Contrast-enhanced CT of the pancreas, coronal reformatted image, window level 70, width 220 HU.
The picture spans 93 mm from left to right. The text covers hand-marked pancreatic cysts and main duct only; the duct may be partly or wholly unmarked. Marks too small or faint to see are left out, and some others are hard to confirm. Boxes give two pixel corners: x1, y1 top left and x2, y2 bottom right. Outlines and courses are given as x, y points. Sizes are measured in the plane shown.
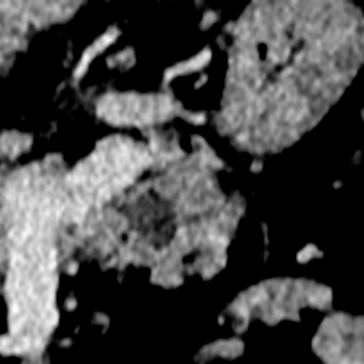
Findings: Pancreatic cystic lesion, about 1.6 x 1.3 cm in this plane. It measures about 10 HU, against about 60 HU in the tissue around it. The main pancreatic duct runs in this plane for about 9 mm, about 2 mm in diameter. The edge of the cyst runs through 149,189 169,200 175,212 176,227 172,238 166,246 160,249 156,249 146,235 132,230 123,214 131,202. Course of the main duct: 187,220 208,215.
IMPRESSION: 16 mm cystic lesion in the pancreas. Main duct up to about 2 mm wide where seen.